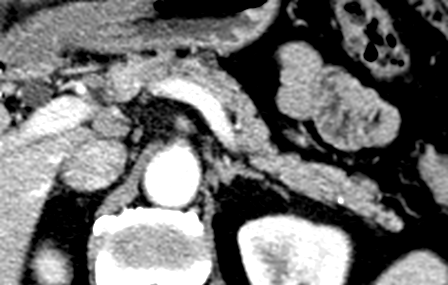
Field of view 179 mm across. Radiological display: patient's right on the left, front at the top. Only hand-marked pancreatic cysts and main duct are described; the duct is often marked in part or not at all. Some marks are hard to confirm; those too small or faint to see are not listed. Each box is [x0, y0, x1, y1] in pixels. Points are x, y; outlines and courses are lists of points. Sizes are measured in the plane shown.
Contrast-enhanced CT of the pancreas, axial slice, averaged over 3 mm, abdominal window (level 50, width 250 HU).
Findings: This slice shows three cystic lesions in the pancreas. They are listed from left to right on the picture. The first measures about 4 mm. The second measures about 6 x 5 mm. The third is about 5 mm. The main duct crosses this plane, about 2 mm in diameter. First cyst at (174, 60). Position of the second cyst: [199, 52, 211, 66]. Position of the third cyst: [352, 174, 362, 183]. Position of the main duct: (217, 81).
Impression: Three cystic lesions of the pancreas on this image. Main duct up to about 2 mm wide where seen.